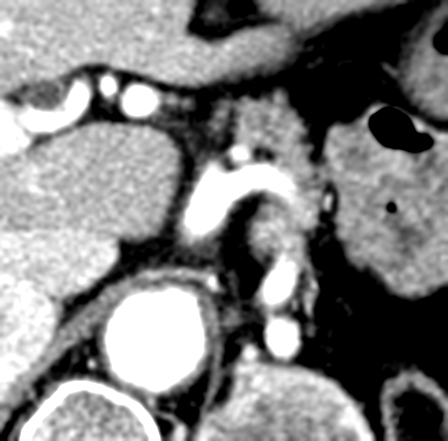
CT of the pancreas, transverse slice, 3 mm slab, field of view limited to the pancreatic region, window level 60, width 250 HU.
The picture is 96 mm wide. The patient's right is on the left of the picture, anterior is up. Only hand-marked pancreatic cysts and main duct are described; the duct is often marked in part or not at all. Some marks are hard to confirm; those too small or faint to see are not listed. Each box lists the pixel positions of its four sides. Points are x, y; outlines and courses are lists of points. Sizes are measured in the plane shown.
This slice does not pass through a cyst. The main pancreatic duct is cut across, about 2 mm in diameter. Position of the main duct: (263, 121).